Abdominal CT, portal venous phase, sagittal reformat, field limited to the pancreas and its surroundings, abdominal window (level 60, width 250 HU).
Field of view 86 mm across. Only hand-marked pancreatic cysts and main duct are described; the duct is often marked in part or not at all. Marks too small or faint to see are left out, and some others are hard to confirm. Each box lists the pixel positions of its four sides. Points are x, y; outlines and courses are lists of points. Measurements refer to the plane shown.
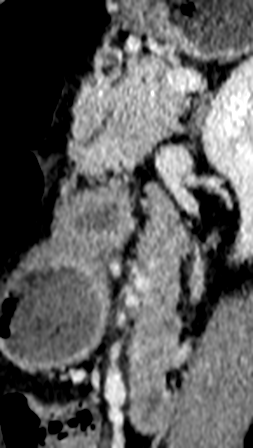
The main pancreatic duct runs in this plane for about 20 mm, about 2 mm in caliber. Course of the main duct: (87, 141) (99, 130) (111, 108).